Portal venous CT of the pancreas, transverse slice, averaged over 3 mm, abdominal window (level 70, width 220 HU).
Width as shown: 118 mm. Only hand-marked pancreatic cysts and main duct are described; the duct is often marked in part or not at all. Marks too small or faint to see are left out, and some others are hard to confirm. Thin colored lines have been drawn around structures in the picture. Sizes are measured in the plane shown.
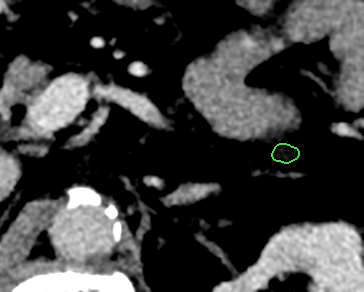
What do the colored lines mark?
The green outline marks a pancreatic cyst. A cystic lesion is seen in the pancreas; it measures about 8 by 6 mm here.